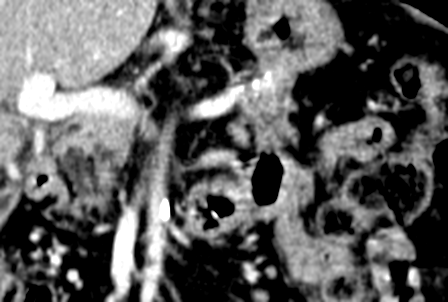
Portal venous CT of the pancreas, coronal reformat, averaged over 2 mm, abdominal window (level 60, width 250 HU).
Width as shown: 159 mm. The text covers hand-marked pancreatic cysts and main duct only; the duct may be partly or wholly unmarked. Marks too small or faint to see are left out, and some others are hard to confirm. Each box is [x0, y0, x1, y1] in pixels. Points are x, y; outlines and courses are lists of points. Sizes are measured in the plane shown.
There is a pancreatic cystic lesion, measuring about 1.4 x 1.0 cm on this plane. It measures about 10 HU, against about 50 HU in the tissue around it. The main pancreatic duct is cut across, about 3 mm wide. The edge of the cyst runs through 78,158 88,159 90,162 90,169 81,177 79,181 80,185 86,190 85,193 76,192 74,190 74,187 68,176 62,171 61,167 63,161. Main duct: (280, 110).